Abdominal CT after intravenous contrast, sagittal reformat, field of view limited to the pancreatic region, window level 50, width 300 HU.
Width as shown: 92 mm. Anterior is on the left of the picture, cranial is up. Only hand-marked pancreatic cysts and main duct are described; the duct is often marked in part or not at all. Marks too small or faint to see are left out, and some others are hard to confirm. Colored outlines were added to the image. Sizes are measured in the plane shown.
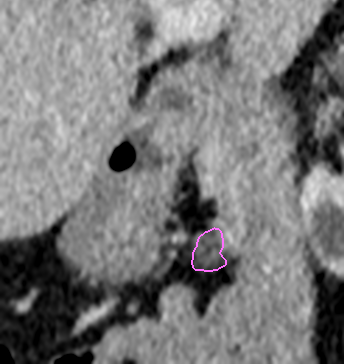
- Outlines: The structure outlined in pink is a cystic lesion of the pancreas.
- Cysts: There is a pancreatic cyst, measuring about 12 by 9 mm on this plane.
- Impression: Cyst in the pancreas.